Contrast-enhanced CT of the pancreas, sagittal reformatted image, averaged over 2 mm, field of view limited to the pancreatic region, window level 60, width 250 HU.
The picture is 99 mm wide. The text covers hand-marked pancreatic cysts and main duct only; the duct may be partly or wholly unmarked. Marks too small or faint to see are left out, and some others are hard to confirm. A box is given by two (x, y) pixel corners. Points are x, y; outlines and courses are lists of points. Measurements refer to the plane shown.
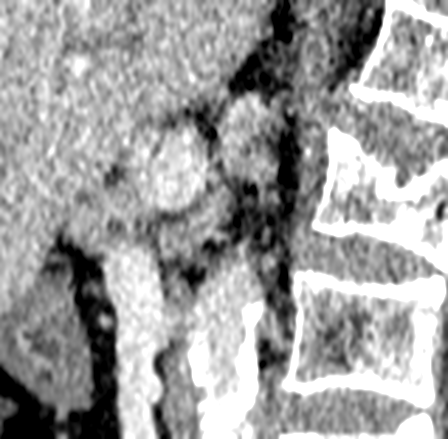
- Cysts: Pancreatic cyst, about 4 mm in this plane.
- Position: Position of the cyst: (168, 218).
- Impression: Cyst in the pancreas.